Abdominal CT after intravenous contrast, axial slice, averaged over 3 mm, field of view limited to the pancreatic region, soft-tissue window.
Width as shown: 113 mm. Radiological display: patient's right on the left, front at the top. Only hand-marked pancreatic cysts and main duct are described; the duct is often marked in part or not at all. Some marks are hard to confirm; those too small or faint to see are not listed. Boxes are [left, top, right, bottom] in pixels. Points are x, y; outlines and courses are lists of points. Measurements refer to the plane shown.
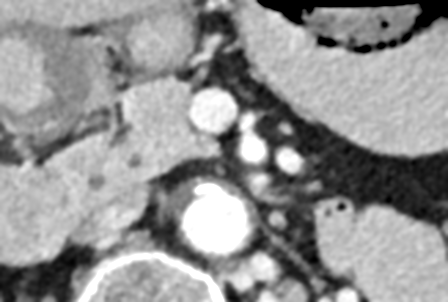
{"cysts": "No pancreatic cyst is seen on this slice.", "main duct": "The main pancreatic duct is cut across, about 3 mm in caliber.", "position": "Main duct at (135, 160).", "impression": "Main duct up to about 3 mm wide where seen."}